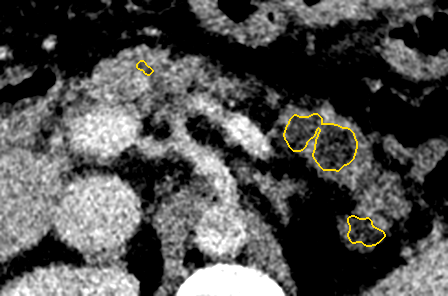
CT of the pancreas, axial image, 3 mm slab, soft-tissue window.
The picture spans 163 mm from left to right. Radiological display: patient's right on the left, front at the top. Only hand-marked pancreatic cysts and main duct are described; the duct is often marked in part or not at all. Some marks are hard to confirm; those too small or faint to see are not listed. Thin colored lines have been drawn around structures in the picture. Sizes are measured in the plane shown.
{"outlines": "The structures outlined in yellow are cystic lesions of the pancreas.", "cysts": "Three pancreatic cysts are seen on this slice. They are listed from left to right on the picture. The first measures about 6 x 3 mm. The second measures about 27 x 17 mm. The third measures about 14 by 10 mm.", "measurements": "The third measures about -5 HU.", "impression": "Three pancreatic cysts in this view."}